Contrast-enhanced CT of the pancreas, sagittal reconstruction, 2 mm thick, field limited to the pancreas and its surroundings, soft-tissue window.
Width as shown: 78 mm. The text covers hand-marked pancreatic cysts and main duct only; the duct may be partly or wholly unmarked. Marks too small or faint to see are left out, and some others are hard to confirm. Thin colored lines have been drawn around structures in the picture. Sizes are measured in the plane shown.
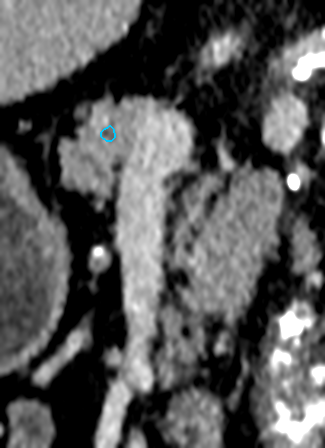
The structure outlined in blue is the main pancreatic duct. The main pancreatic duct is cut across, about 2 mm wide.